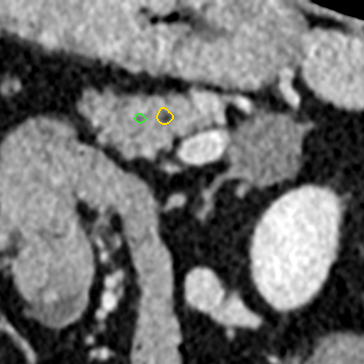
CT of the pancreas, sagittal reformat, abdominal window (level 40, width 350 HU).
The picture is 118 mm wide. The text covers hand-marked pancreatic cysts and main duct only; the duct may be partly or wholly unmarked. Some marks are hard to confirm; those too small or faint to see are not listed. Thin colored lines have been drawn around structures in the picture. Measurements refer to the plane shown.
The yellow outline marks a pancreatic cyst. The green outline marks the main pancreatic duct. Pancreatic cyst, about 5 mm in this plane. The main pancreatic duct is cut across, about 2 mm in diameter.